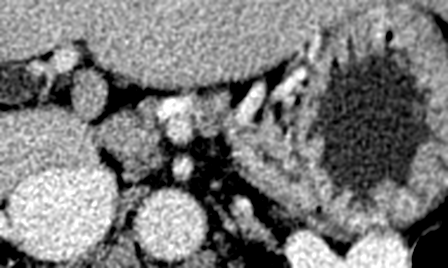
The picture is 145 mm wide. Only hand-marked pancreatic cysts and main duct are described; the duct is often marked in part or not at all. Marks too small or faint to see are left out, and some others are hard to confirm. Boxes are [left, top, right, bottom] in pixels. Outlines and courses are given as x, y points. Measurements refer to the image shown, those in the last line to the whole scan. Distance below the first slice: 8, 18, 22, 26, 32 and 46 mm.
Contrast-enhanced CT of the pancreas, series of 7 axial images, cranial to caudal, soft-tissue window.
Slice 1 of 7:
This slice does not pass through a cyst. A 20 mm stretch of the main pancreatic duct lies in the plane, about 3 mm in caliber. Course of the main duct: 259,151 281,168 295,179.
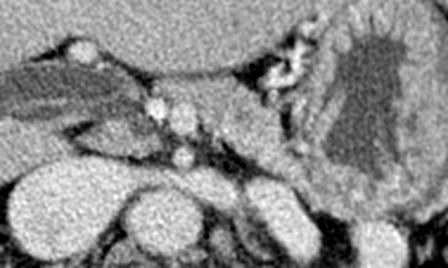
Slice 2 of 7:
This slice does not pass through a cyst. The main duct crosses this plane, about 2 mm wide. Main duct at (243, 115).
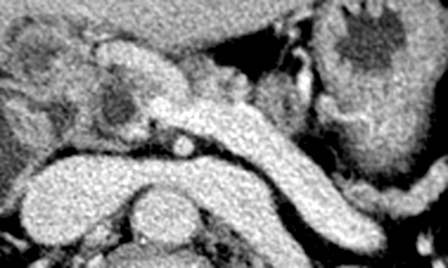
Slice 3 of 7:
Pancreatic cyst, about 10 x 5 mm in this plane. The main duct crosses this plane, about 3 mm in caliber. Cyst at [184, 56, 203, 83]. Main duct: (225, 85).
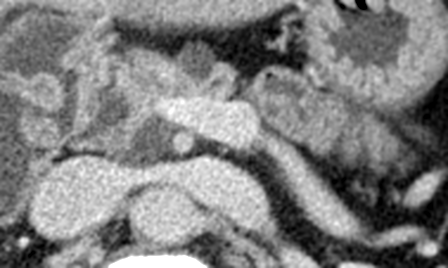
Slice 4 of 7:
There are two pancreatic cysts in view. From left to right on the picture: The first is about 15 by 10 mm. The second measures about 1.4 x 1.2 cm. The second measures about 10 HU. The main pancreatic duct is cut across, about 3 mm in diameter. Position of the first cyst: [132, 117, 174, 153]. Second cyst: [178, 40, 214, 82]. Main duct at (217, 82).
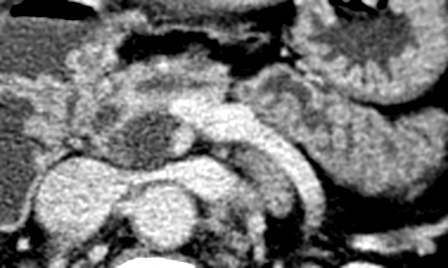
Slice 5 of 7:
There are two pancreatic cysts in view. They are listed from left to right on the picture. The first is about 19 x 17 mm. The second is about 8 by 6 mm. The main duct can be followed for about 25 mm on this slice, about 4 mm wide. First cyst: [118, 111, 172, 165]. Second cyst: [188, 49, 205, 70]. Course of the main duct: 140,86 167,84 202,84.
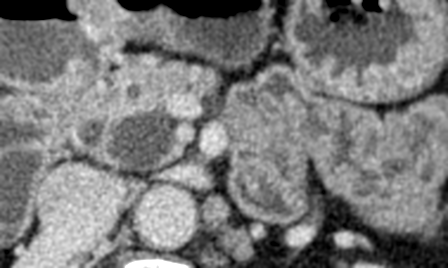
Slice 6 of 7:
There is a pancreatic cyst, measuring about 24 by 18 mm on this slice. The main pancreatic duct is cut across, about 4 mm in diameter. Cyst at [107, 107, 173, 168]. Main duct at (133, 91).
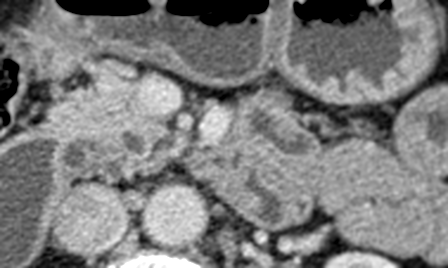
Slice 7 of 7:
This slice shows a cyst in the pancreas, about 7 x 5 mm. Cyst at [123, 133, 139, 150].
Conclusion: Two cystic lesions of the pancreas, the largest 34 mm. Main pancreatic duct up to about 4 mm.